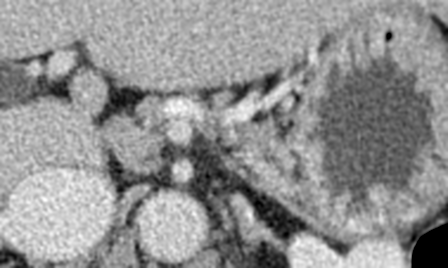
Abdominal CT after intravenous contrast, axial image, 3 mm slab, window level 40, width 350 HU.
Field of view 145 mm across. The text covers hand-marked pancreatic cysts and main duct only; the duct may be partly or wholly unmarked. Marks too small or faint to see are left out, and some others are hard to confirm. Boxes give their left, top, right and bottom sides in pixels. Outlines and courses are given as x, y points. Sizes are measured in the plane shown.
No pancreatic cyst is seen on this slice. The main pancreatic duct is cut across, about 3 mm wide. Position of the main duct: (268, 159).